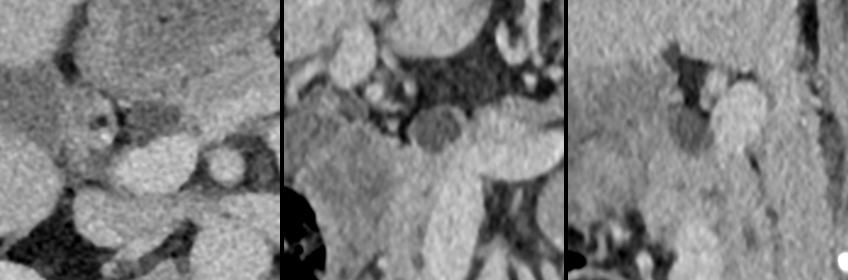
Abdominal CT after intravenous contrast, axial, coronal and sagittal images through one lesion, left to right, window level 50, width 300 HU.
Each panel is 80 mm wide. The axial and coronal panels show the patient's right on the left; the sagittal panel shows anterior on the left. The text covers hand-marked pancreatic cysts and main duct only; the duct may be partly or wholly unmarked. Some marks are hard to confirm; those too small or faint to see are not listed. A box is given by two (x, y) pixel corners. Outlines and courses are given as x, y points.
Findings: Pancreatic cyst, seen in three planes. Here it spans about 13 mm from side to side, 13 mm from front to back and 14 mm from top to bottom. Its volume is about 1.1 mL. It measures about 5 HU. The main duct can be seen on the sagittal panel, 2 to 4 mm in caliber. The lesion lies about 8 mm from the main pancreatic duct. The edge of the cyst on the axial panel runs through (147, 102) (162, 102) (174, 106) (177, 109) (179, 118) (173, 129) (160, 133) (144, 145) (140, 145) (137, 140) (139, 133) (133, 126) (133, 107) (136, 103). Outline of the cyst on the coronal panel: (445, 107) (452, 111) (460, 127) (460, 133) (454, 141) (446, 145) (440, 153) (431, 154) (418, 143) (414, 131) (415, 121) (422, 110). Outline of the cyst on the sagittal panel: (683, 108) (692, 109) (701, 118) (708, 121) (708, 131) (712, 138) (711, 144) (697, 156) (686, 153) (678, 144) (669, 128) (675, 114).
Summary: Pancreatic cyst, up to 14 mm.